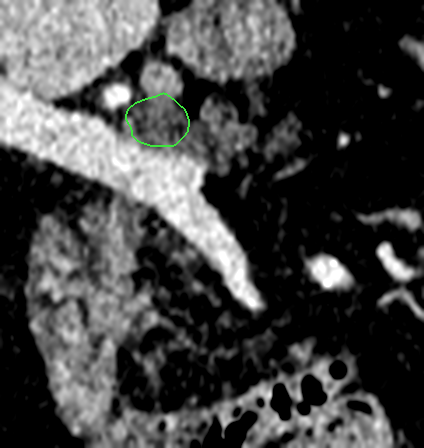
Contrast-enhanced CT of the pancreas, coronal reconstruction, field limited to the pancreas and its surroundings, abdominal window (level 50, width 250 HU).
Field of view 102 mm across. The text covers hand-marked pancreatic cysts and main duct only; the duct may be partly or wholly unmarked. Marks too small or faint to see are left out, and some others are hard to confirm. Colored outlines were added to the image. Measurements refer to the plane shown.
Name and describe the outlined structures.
The structure outlined in green is a cystic lesion of the pancreas. Pancreatic cyst, about 15 by 12 mm in this plane. Its attenuation is about 5 HU.